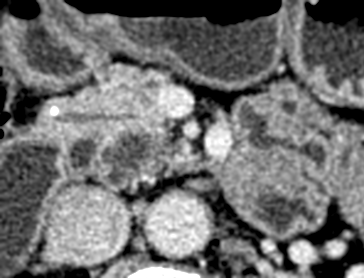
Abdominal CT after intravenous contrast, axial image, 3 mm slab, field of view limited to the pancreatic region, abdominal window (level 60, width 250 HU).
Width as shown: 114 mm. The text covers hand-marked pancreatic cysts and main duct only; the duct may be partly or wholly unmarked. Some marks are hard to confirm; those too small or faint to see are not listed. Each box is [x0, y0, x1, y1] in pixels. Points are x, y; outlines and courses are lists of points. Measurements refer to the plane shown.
Description: A cyst is seen in the pancreas; it measures about 18 x 11 mm here. Its attenuation is about 25 HU. Position of the cyst: [101, 134, 150, 179].
Summary: Cyst in the pancreas.